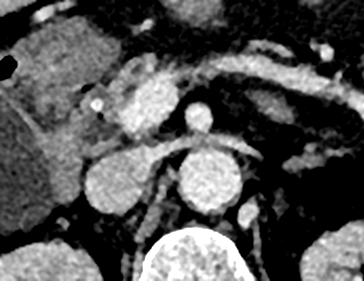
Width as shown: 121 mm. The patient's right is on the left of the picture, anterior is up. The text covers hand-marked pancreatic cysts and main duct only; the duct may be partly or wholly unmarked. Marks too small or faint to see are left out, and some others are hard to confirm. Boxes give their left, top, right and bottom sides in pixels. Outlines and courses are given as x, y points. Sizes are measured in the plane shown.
Portal venous CT of the pancreas, transverse slice, field of view limited to the pancreatic region, abdominal window (level 70, width 220 HU).
FINDINGS: This slice shows a cyst in the pancreas, about 4 mm. The distance from it to the main pancreatic duct is about 4 mm. The main duct crosses this plane, about 3 mm in diameter. Cyst: (136, 68). Main duct at (129, 88).
IMPRESSION: 4 mm cyst in the pancreas. Main pancreatic duct up to about 3 mm in this view.